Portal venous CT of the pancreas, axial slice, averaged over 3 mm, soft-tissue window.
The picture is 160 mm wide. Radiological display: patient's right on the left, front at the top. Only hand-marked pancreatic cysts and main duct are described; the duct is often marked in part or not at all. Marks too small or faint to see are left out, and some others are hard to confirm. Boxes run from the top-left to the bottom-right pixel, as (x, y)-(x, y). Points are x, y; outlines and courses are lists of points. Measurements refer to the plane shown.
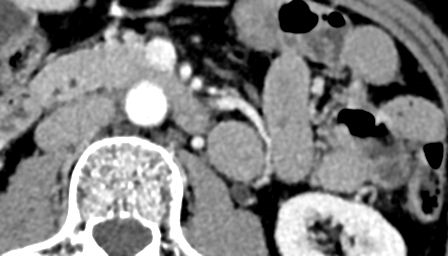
This slice does not pass through a cyst. The main pancreatic duct is cut across, about 3 mm wide. Main duct: (72, 83).